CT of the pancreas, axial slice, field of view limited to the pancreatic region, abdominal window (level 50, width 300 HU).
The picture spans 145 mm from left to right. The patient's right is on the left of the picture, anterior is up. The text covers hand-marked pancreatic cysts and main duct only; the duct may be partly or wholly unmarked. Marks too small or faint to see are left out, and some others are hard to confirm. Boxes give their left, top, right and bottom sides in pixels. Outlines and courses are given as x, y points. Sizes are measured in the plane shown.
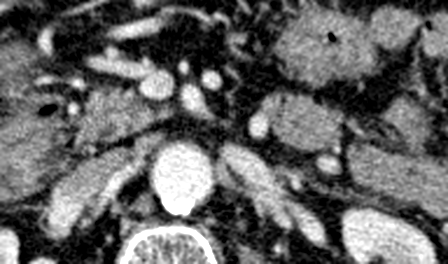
This slice shows a cystic lesion in the pancreas, about 6 by 4 mm. The main pancreatic duct is cut across, about 2 mm in diameter. Cyst at left=128, top=100, right=142, bottom=115. Position of the main duct: (109, 110).